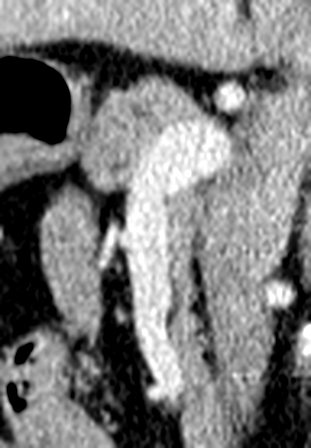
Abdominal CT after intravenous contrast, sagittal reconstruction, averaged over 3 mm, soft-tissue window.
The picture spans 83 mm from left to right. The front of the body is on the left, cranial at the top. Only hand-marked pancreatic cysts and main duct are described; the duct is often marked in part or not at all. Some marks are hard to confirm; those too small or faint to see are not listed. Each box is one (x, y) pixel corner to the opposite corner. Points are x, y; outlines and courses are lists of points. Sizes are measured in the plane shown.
- Cysts: No pancreatic cyst is seen on this plane.
- Main duct: The main duct crosses this plane, about 2 mm in caliber.
- Position: Main duct: (137, 112).
- Impression: Main duct up to about 2 mm wide where seen.